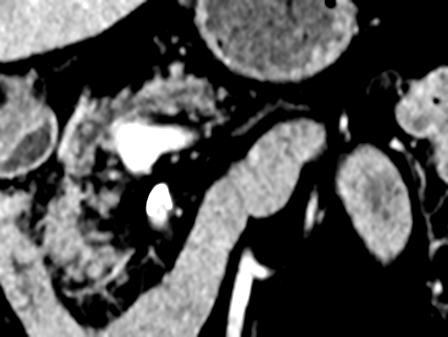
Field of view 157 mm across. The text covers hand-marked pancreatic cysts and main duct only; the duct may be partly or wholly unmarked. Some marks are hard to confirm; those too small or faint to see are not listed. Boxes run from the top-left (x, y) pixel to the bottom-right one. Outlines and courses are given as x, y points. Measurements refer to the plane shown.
CT of the pancreas, coronal reformatted image, averaged over 2 mm, abdominal window (level 60, width 250 HU).
FINDINGS: A cystic lesion is seen in the pancreas; it measures about 4 mm here. Position of the cyst: (147, 101).
Impression: Cystic lesion in the pancreas.